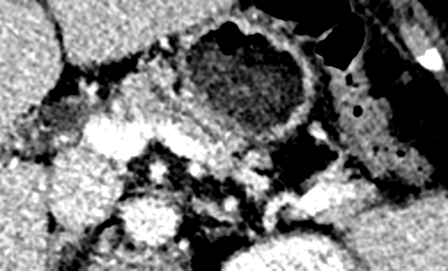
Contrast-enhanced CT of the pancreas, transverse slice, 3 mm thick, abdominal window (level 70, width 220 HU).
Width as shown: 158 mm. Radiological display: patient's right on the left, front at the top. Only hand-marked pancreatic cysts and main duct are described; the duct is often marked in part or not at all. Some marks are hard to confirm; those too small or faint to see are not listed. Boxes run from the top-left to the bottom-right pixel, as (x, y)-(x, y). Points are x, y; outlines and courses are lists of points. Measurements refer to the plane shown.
- Cysts: This slice does not pass through a cyst.
- Main duct: The main duct is cut in two separate segments on this slice, about 3 mm in caliber.
- Position: First duct segment at (159, 94). The second duct segment runs through (175, 107) (194, 120) (213, 136).
- Impression: Main pancreatic duct up to about 3 mm in this view.